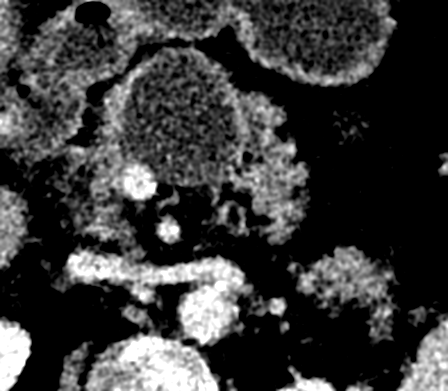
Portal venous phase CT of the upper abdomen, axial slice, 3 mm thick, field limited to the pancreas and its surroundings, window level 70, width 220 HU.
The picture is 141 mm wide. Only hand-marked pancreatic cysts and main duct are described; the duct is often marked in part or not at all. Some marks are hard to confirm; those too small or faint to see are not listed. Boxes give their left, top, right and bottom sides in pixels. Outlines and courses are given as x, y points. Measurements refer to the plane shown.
- Cysts: A cyst is seen in the pancreas; it measures about 4.2 x 3.8 cm here.
- Measurements: It measures about 5 HU.
- Position: Position of the cyst: left=119, top=53, right=238, bottom=184.
- Impression: Pancreatic cyst.